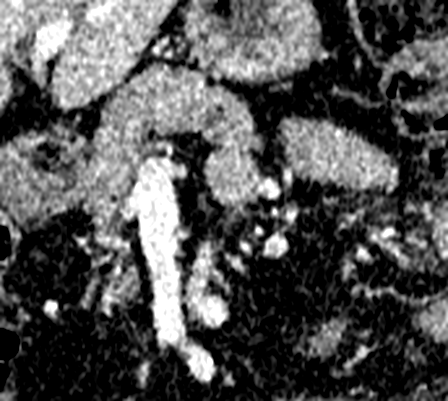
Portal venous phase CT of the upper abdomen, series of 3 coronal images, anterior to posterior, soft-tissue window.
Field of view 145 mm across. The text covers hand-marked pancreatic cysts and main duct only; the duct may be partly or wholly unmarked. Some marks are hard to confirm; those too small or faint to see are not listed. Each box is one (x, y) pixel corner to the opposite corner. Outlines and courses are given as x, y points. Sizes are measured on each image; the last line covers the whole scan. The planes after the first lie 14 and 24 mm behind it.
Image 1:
There is a pancreatic cystic lesion, measuring about 8 x 4 mm on this plane. Cyst: (206, 107) to (223, 126).
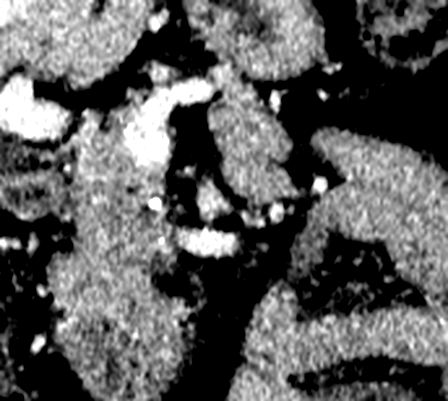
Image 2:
This plane does not pass through a cyst. The main duct crosses this plane, about 3 mm in caliber. Position of the main duct: (248, 125).
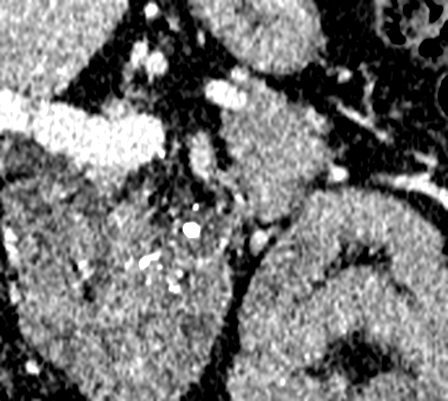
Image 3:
The main duct crosses this plane, about 2 mm wide. Position of the main duct: (274, 133).
Conclusion: The largest cystic lesion measures up to 8 mm.